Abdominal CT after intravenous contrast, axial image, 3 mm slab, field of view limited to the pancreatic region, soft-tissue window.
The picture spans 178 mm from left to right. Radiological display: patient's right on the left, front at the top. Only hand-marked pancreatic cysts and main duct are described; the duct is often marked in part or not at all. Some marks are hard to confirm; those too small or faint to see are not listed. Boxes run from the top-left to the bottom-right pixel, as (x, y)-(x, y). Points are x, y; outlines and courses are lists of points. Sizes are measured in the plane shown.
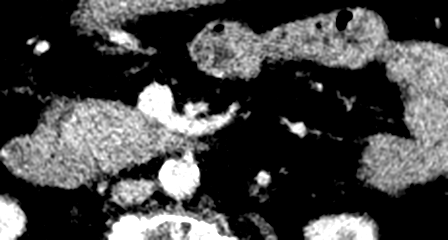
A cystic lesion is seen in the pancreas; it measures about 6 x 3 mm here. Cyst: (60, 108)-(71, 119).